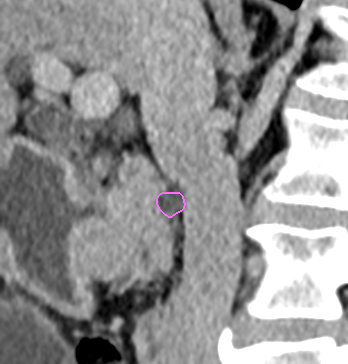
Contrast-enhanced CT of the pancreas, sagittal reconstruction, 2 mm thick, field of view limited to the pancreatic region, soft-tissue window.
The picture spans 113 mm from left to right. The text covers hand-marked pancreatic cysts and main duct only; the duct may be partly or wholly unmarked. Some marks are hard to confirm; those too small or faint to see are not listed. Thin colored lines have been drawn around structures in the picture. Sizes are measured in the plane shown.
{"outlines": "The structure outlined in pink is a cystic lesion of the pancreas.", "cysts": "This plane shows a cystic lesion in the pancreas, about 9 by 8 mm.", "measurements": "It measures about 15 HU, against about 80 HU in the tissue around it.", "impression": "Cystic lesion in the pancreas."}